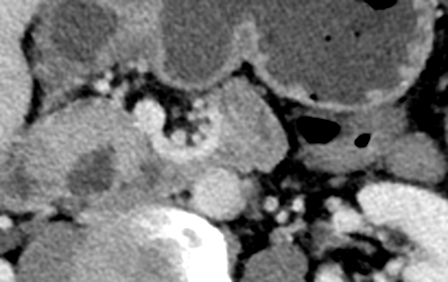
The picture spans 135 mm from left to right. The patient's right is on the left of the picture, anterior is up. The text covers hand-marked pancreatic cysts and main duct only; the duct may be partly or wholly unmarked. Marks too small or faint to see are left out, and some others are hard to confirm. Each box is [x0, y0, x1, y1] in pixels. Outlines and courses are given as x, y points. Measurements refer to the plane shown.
Portal venous phase CT of the upper abdomen, axial image, averaged over 3 mm, abdominal window (level 60, width 250 HU).
FINDINGS: There is a pancreatic cyst, measuring about 1.8 x 1.3 cm on this slice. It measures about 20 HU. Cyst: [66, 147, 114, 196].
Summary: Cyst in the pancreas.